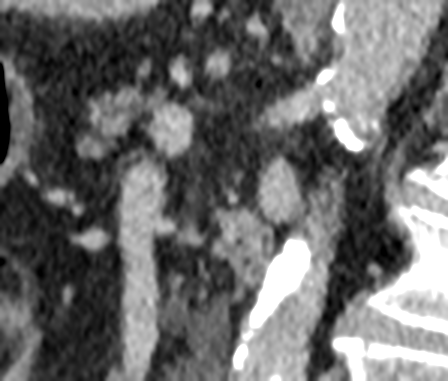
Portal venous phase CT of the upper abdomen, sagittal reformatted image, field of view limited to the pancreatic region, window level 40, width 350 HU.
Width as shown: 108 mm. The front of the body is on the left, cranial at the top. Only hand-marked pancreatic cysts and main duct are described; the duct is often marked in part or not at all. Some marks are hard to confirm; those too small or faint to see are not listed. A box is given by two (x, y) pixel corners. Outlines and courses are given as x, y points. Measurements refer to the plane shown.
One pancreatic cyst appears as two separate parts on this plane. They are listed from left to right on the picture. The first measures about 7 by 5 mm. The picture's edge cuts through the first. The second is about 16 by 14 mm. Position of the first part: (165, 361)-(191, 380). Second part: (162, 298)-(227, 353).